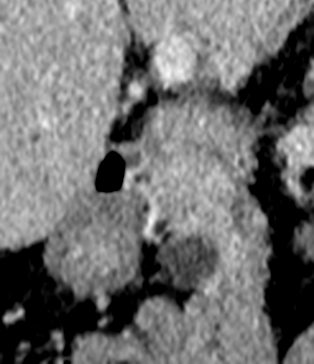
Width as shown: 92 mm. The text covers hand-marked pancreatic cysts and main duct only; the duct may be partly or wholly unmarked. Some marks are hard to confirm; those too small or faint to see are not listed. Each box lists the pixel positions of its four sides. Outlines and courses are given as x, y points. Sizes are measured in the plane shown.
Abdominal CT after intravenous contrast, sagittal reformat, abdominal window (level 60, width 250 HU).
This plane shows a cystic lesion in the pancreas, about 1.8 x 1.6 cm. It measures about 5 HU. The edge of the cyst runs through (190, 236) (199, 237) (207, 245) (217, 248) (219, 256) (212, 274) (193, 290) (186, 291) (176, 287) (170, 281) (166, 274) (166, 267) (157, 259) (157, 255) (163, 245) (179, 243).